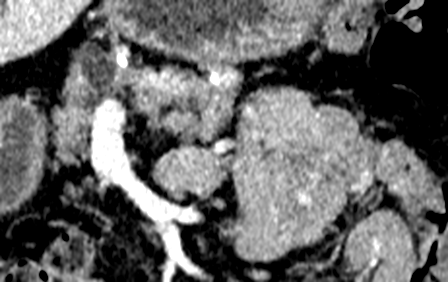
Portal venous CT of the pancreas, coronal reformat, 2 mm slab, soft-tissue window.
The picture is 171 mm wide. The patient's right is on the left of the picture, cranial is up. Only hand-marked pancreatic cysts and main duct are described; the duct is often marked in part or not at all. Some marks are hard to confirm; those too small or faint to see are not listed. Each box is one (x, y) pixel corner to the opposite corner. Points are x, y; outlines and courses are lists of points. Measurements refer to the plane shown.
{"cysts": "This plane shows a cyst in the pancreas, about 2.0 x 1.4 cm.", "measurements": "It measures about 10 HU.", "position": "Cyst at (71, 41) to (115, 90).", "impression": "20 mm cyst in the pancreas."}